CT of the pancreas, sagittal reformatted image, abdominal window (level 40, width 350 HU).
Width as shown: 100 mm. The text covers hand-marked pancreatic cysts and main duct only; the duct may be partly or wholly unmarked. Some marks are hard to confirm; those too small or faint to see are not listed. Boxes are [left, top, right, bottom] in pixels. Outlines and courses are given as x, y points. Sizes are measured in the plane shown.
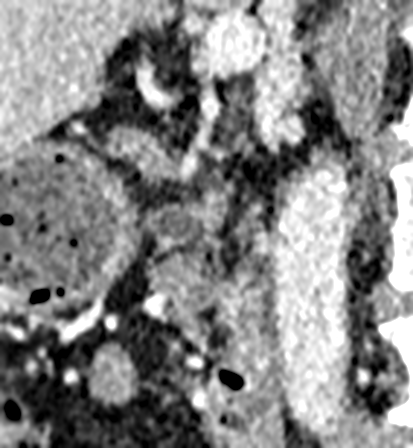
There is a pancreatic cystic lesion, measuring about 11 by 8 mm on this plane. Its attenuation is about 20 HU. Cyst at [158, 205, 201, 239].